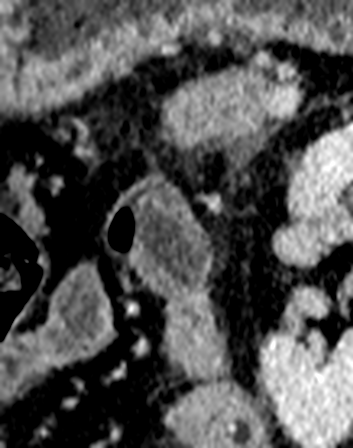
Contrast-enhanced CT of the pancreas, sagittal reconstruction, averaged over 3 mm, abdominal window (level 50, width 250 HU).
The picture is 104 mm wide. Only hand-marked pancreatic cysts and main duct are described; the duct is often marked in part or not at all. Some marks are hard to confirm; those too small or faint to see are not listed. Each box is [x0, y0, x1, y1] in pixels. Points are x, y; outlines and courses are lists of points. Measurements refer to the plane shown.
FINDINGS: No pancreatic cyst is seen on this plane. The main pancreatic duct is cut across, about 2 mm wide. Main duct: (225, 111).
Conclusion: Main duct up to about 2 mm wide where seen.